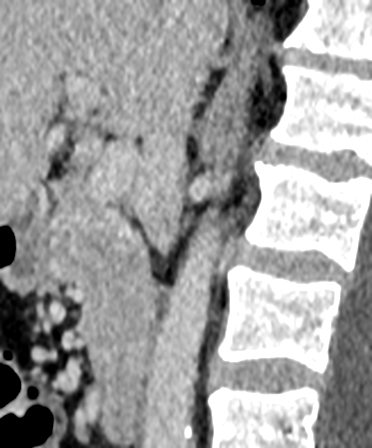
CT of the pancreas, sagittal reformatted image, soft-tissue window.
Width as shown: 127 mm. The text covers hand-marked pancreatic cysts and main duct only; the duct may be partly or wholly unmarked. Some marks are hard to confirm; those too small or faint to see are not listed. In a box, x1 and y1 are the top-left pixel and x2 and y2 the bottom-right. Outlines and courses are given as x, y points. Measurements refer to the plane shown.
On this image: This plane does not pass through a cyst. The main duct crosses this plane, about 2 mm in caliber. Main duct at (97, 245).
Impression: Main pancreatic duct up to about 2 mm in this view.